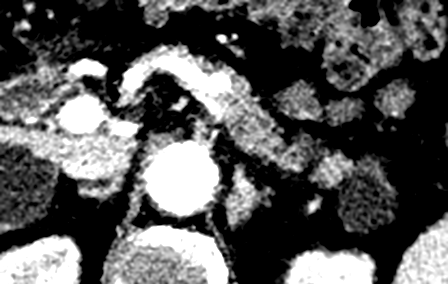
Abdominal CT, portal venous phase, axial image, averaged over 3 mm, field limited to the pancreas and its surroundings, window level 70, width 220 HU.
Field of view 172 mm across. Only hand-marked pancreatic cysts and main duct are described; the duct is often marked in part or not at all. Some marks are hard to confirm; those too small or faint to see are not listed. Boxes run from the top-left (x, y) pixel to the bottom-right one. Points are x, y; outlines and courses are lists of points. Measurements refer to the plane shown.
This slice shows two cysts in the pancreas. From left to right on the picture: The first is about 9 by 6 mm. The second measures about 26 by 21 mm. The second measures about 0 HU. Outline of the first cyst: 317,142 319,142 324,147 323,157 318,164 312,164 304,159 304,154 306,152 311,152. Outline of the second cyst: 371,169 375,171 380,180 394,195 396,207 393,210 388,223 363,232 352,228 342,219 338,210 338,186 345,172 354,170 366,171.